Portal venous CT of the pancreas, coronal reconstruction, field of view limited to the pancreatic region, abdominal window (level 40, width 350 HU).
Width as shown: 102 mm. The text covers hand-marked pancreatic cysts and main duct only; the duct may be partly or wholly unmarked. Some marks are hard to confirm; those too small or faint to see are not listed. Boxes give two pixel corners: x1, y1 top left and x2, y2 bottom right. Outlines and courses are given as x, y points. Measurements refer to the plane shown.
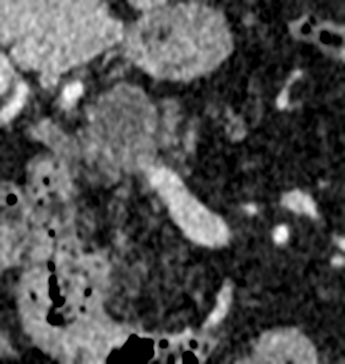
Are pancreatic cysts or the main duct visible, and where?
Pancreatic cyst, about 2.0 x 1.5 cm in this plane. Its attenuation is about 5 HU. The edge of the cyst runs through 121,81 140,88 146,94 149,102 144,120 144,132 130,147 119,147 112,141 104,131 103,120 99,110 103,96.